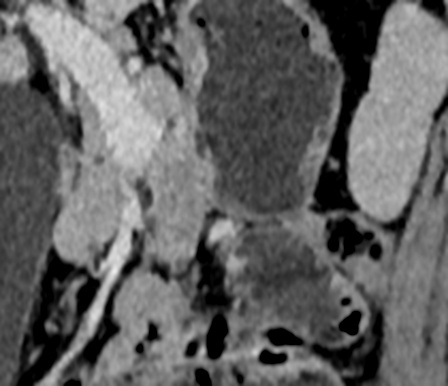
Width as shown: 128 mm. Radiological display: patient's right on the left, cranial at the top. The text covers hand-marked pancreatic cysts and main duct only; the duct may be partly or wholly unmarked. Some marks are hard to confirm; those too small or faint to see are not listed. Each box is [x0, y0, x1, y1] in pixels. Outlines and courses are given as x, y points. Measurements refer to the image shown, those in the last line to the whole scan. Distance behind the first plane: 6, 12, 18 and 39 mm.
Portal venous phase CT of the upper abdomen, series of 5 coronal images, anterior to posterior, soft-tissue window.
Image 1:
No pancreatic cyst is seen on this plane. The main duct is cut in two separate segments on this plane, about 3 mm in diameter. First duct segment: (99, 158). Second duct segment at (170, 123).
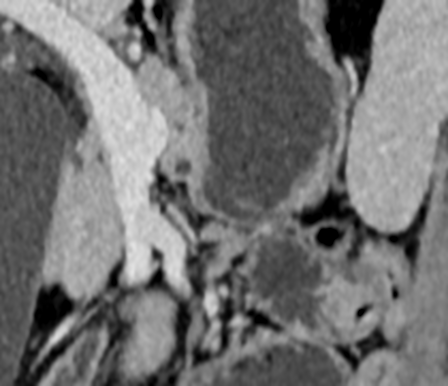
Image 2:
There is a pancreatic cyst, measuring about 7 by 5 mm on this plane. The main pancreatic duct meets this plane in two places, about 3 mm wide. Cyst at [174, 152, 190, 176]. Position of the first duct segment: (100, 157). Position of the second duct segment: (179, 126).
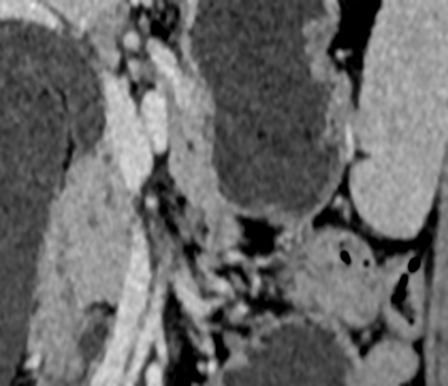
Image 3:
There is a pancreatic cyst, measuring about 4 mm on this plane. The main duct is cut in two separate segments on this plane, about 2 mm wide. Cyst: (92, 220). Position of the first duct segment: (107, 157). Position of the second duct segment: (190, 146).
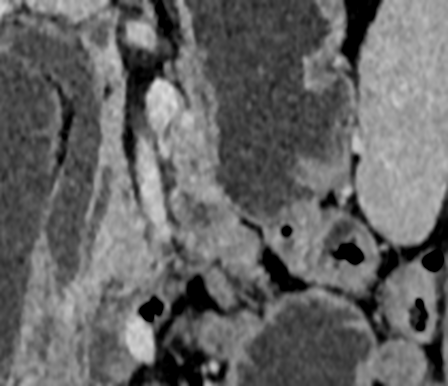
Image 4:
No pancreatic cyst is seen on this plane. The main pancreatic duct can be followed for about 25 mm in one stretch, and one shorter segment is also cut; it is about 3 mm wide. The first duct segment runs through 89,247 95,218 101,200 107,172. Position of the second duct segment: (194, 164).
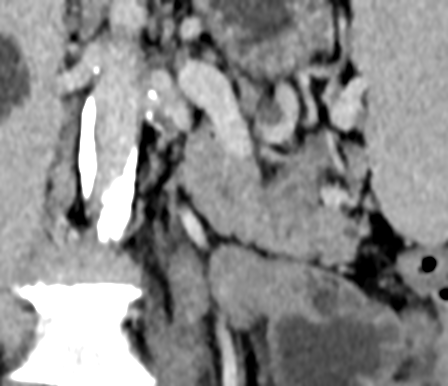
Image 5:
No pancreatic cyst is seen on this plane. The main pancreatic duct is cut across, about 2 mm in caliber. Main duct at (224, 190).
Conclusion: Two pancreatic cysts; the largest measures up to 8 mm. Main pancreatic duct up to about 4 mm.